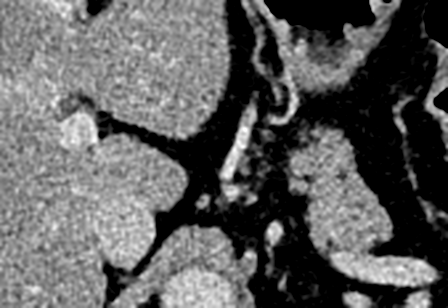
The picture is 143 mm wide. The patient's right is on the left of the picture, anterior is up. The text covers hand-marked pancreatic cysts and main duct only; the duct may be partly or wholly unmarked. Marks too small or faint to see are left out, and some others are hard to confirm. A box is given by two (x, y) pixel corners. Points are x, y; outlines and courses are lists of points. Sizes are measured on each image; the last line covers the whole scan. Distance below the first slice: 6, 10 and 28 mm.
Abdominal CT after intravenous contrast, series of 4 axial images, cranial to caudal, soft-tissue window.
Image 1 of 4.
This slice shows a cystic lesion in the pancreas, about 3 mm. Position of the cyst: (341, 175).
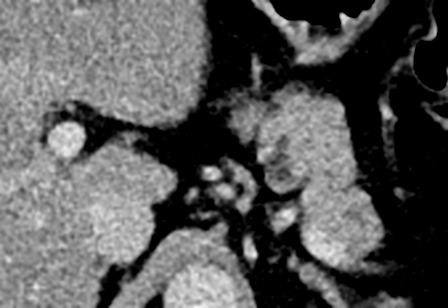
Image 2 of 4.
There is a pancreatic cystic lesion, measuring about 14 by 9 mm on this slice. Its attenuation is about 5 HU. The edge of the cyst runs through (281, 138) (284, 138) (287, 143) (286, 153) (290, 164) (291, 178) (284, 181) (277, 181) (269, 176) (265, 167) (265, 162) (273, 151) (275, 144).
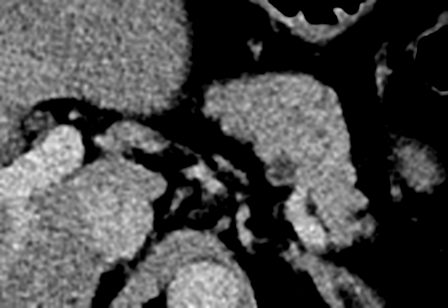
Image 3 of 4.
A cystic lesion is seen in the pancreas; it measures about 9 x 7 mm here. The main pancreatic duct meets this plane in two places, about 2 mm in caliber. The edge of the cyst runs through (278, 157) (287, 158) (294, 164) (292, 176) (274, 176) (270, 162). Course of the first duct segment: (306, 121) (319, 133). Second duct segment: (327, 145).
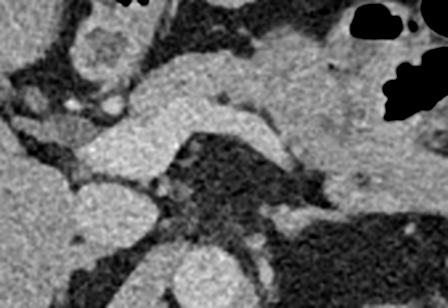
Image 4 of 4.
This slice does not pass through a cyst. The main pancreatic duct is cut across, about 2 mm wide. Main duct: (181, 82).
Impression: Two pancreatic cysts; the largest measures up to 16 mm. The main duct measures up to about 2 mm.